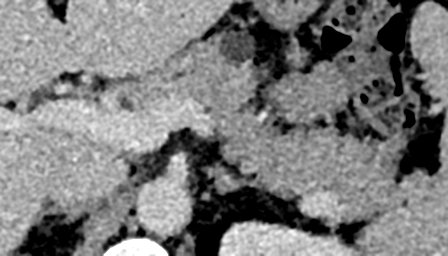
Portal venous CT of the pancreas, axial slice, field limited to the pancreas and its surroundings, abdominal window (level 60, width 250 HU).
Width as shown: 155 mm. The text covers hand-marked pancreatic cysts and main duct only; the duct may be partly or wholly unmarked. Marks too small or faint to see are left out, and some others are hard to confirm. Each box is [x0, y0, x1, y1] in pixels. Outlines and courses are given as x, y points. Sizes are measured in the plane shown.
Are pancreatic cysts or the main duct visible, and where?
This slice shows a cystic lesion in the pancreas, about 13 mm. It measures about 10 HU. The main duct crosses this plane, about 2 mm wide. Cyst: [220, 28, 254, 64]. Main duct: (178, 75).